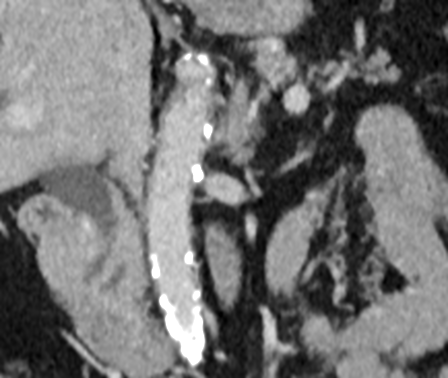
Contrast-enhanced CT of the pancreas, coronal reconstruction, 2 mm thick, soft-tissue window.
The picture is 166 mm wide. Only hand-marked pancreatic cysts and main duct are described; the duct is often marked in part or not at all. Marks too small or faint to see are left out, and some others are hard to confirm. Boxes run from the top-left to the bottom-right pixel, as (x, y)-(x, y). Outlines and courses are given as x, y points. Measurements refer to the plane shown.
No pancreatic cyst is seen on this plane. The main duct can be followed for about 14 mm on this plane, about 4 mm in diameter. The main duct runs through (103, 288) (123, 267).